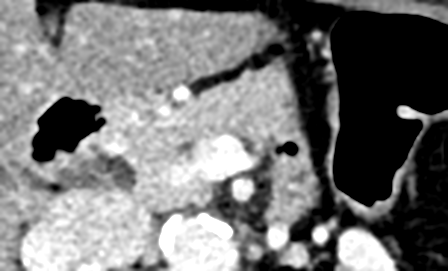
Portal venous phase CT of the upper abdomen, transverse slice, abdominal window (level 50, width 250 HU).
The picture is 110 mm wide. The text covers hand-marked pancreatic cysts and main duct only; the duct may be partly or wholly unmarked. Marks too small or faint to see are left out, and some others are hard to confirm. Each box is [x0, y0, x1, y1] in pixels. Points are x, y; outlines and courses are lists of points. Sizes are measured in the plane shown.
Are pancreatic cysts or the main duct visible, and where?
No pancreatic cyst is seen on this slice. The main duct crosses this plane, about 2 mm wide. Position of the main duct: (188, 145).